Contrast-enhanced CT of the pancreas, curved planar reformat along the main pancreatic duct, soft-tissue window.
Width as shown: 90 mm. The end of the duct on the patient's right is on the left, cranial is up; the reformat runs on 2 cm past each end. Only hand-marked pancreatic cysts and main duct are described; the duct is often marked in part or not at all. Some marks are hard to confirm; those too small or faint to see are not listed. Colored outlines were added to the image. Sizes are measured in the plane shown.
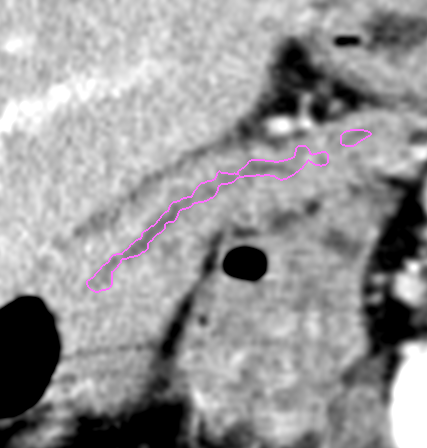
Description: The pink outline marks the main pancreatic duct. The longest visible stretch of the main duct spans about 60 mm, with one further segment on this reformat; it is about 3 mm in caliber.
Conclusion: Main pancreatic duct up to about 3 mm in this view.